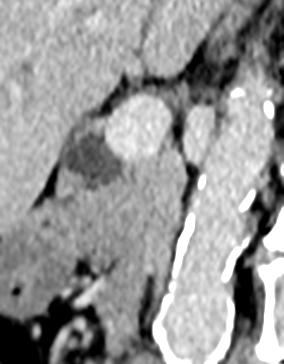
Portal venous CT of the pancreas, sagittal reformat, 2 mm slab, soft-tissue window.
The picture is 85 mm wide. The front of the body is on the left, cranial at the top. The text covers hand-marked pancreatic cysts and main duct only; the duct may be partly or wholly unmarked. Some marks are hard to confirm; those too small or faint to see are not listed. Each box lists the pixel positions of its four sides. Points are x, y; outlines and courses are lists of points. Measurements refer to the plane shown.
FINDINGS: A cystic lesion is seen in the pancreas; it measures about 1.8 x 1.5 cm here. Its attenuation is about 10 HU; the surrounding tissue measures about 75 HU. The main pancreatic duct is cut across, about 2 mm wide. The edge of the cyst runs through (90, 132) (101, 133) (109, 148) (121, 161) (122, 167) (117, 176) (97, 177) (85, 180) (62, 163) (62, 159) (70, 144) (81, 140). Main duct: (93, 187).
Summary: 18 mm cystic lesion in the pancreas. Main pancreatic duct up to about 2 mm in this view.